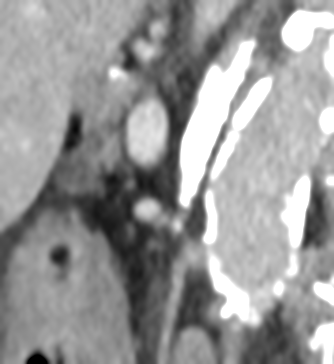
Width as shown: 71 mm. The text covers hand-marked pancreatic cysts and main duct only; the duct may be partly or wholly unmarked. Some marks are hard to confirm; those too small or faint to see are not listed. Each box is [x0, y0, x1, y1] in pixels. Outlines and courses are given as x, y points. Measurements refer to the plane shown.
Abdominal CT, portal venous phase, sagittal reconstruction, 2 mm slab, field limited to the pancreas and its surroundings, soft-tissue window.
A cyst is seen in the pancreas; it measures about 10 by 7 mm here. It measures about 5 HU. The edge of the cyst runs through 80,152 84,152 87,156 90,167 89,184 81,194 72,195 60,187 57,177 62,165.